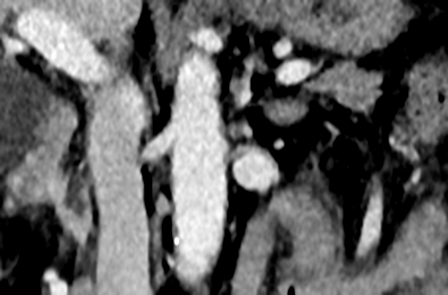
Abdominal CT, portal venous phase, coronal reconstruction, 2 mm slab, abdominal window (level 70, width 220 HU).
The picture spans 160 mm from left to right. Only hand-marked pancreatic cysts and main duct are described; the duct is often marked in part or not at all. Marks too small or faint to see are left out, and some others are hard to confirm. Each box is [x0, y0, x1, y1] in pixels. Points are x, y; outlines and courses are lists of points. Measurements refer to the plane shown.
- Cysts: This plane does not pass through a cyst.
- Main duct: The main pancreatic duct is cut across, about 4 mm in diameter.
- Position: Main duct at (78, 200).
- Impression: Main duct up to about 4 mm wide where seen.